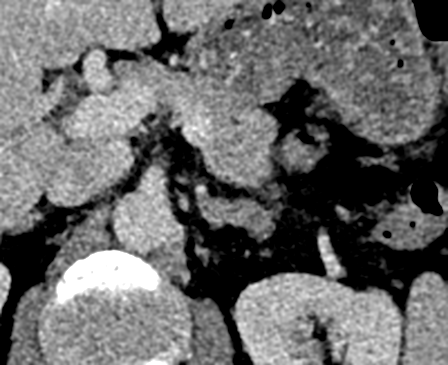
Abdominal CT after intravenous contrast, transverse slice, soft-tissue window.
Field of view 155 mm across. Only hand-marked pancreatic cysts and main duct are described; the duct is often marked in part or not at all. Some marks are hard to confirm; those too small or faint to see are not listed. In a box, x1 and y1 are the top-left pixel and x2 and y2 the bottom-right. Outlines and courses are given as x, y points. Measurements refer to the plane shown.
The main duct crosses this plane, about 2 mm wide. Main duct: (234, 121).